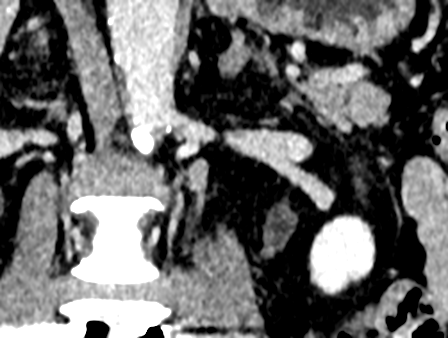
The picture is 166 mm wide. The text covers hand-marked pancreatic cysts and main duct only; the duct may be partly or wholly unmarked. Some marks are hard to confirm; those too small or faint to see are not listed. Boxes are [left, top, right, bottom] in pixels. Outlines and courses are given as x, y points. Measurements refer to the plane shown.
Abdominal CT after intravenous contrast, coronal reconstruction, soft-tissue window.
A cystic lesion is seen in the pancreas; it measures about 4 mm here. Position of the cyst: (347, 98).